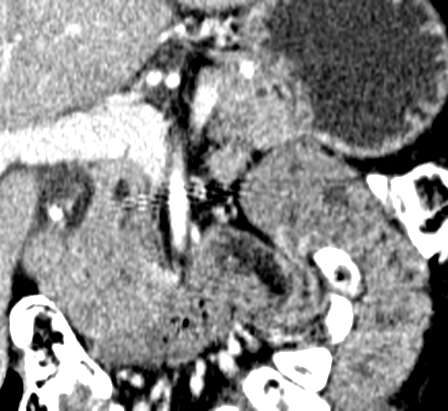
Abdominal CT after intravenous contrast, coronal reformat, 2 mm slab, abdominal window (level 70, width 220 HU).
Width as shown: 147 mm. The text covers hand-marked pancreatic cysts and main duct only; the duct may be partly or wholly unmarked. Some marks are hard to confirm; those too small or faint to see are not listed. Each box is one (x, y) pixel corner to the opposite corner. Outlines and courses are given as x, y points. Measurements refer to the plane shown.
FINDINGS: The main duct is cut in two separate segments on this plane, about 4 mm in caliber. First duct segment at (120, 190). Second duct segment at (261, 93).
Impression: Main pancreatic duct up to about 4 mm in this view.